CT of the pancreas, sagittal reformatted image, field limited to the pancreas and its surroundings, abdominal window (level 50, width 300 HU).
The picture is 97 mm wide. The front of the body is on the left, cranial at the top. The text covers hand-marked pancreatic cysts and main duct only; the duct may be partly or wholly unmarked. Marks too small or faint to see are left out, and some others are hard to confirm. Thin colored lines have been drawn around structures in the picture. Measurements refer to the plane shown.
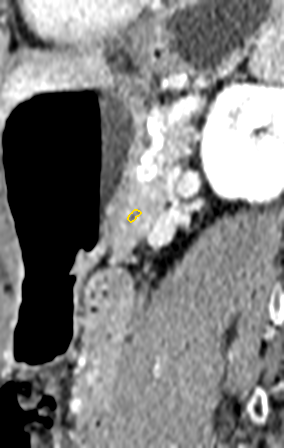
On this image: The structure outlined in yellow is the main pancreatic duct. No pancreatic cyst is seen on this plane. The main duct crosses this plane, about 2 mm in caliber.
Impression: Main pancreatic duct up to about 2 mm in this view.